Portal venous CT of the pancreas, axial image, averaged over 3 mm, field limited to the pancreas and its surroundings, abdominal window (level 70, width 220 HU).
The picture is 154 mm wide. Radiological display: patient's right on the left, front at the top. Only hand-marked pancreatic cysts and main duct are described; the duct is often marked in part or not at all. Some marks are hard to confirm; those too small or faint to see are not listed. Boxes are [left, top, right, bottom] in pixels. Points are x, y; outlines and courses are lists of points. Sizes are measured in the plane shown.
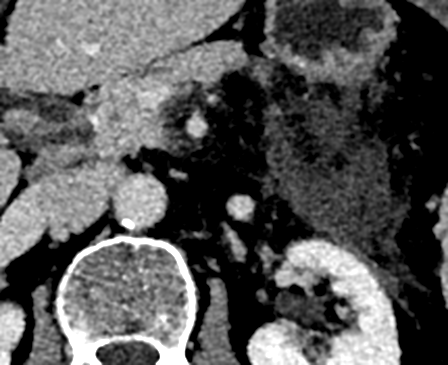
Findings: No pancreatic cyst is seen on this slice. The main duct crosses this plane, about 2 mm wide. Main duct at (145, 73).
Conclusion: Main duct up to about 2 mm wide where seen.